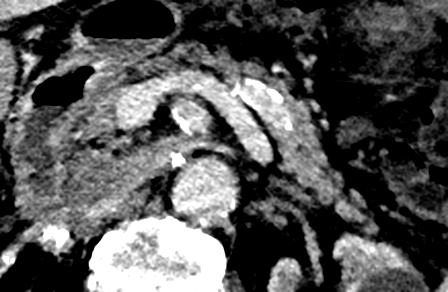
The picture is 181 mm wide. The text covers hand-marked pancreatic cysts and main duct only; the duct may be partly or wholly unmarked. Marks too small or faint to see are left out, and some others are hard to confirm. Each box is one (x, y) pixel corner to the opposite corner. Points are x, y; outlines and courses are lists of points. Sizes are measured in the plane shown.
Portal venous phase CT of the upper abdomen, axial slice, field limited to the pancreas and its surroundings, window level 70, width 220 HU.
This slice does not pass through a cyst. The main pancreatic duct is cut across, about 4 mm in diameter. Main duct at (300, 147).